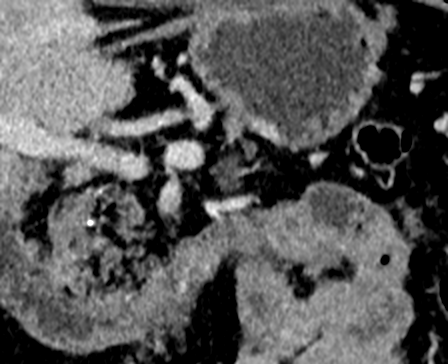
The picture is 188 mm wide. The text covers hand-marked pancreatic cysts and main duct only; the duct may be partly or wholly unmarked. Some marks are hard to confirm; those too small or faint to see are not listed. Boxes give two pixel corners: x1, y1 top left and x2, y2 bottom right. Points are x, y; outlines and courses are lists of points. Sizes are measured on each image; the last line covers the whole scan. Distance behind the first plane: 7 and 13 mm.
Portal venous phase CT of the upper abdomen, 3 coronal reformats from front to back, soft-tissue window.
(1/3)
There is a pancreatic cystic lesion, measuring about 17 x 11 mm on this plane. Cyst at x1=216 y1=154 x2=242 y2=193.
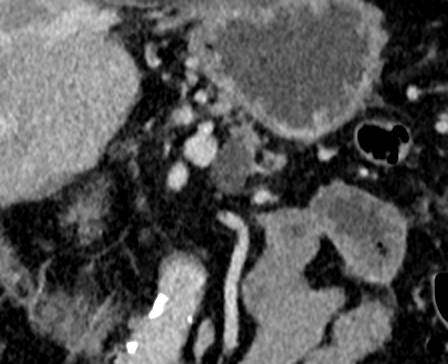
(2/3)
Pancreatic cystic lesion, about 25 by 15 mm in this plane. Position of the cyst: x1=211 y1=136 x2=249 y2=194.
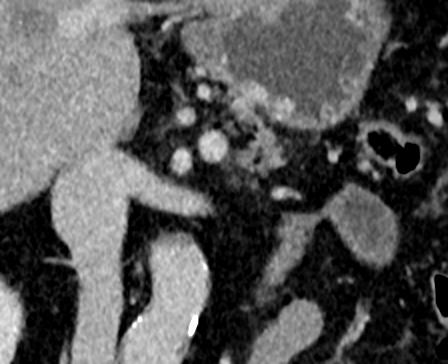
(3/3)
There is a pancreatic cystic lesion, measuring about 10 by 4 mm on this plane. Outline of the cyst: 232,150 237,150 238,155 230,159 229,168 224,168 222,163 224,160 229,158 230,152.
Impression: The largest cystic lesion measures up to 27 mm.